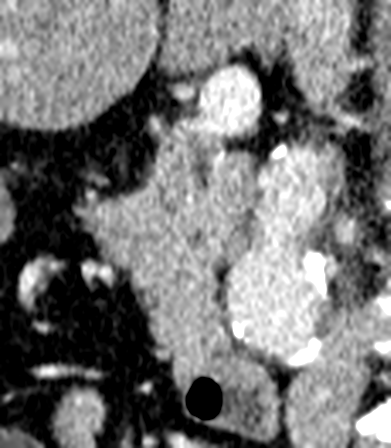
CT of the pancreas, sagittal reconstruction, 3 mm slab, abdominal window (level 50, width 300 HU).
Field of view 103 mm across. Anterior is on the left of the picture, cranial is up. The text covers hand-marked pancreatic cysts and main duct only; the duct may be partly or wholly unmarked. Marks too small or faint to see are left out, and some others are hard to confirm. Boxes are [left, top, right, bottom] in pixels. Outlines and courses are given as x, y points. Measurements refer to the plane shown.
- Cysts: A cyst is seen in the pancreas; it measures about 4 mm here.
- Measurements: The distance from it to the main pancreatic duct is about 8 mm.
- Main duct: The main pancreatic duct is cut across, about 3 mm wide.
- Position: Position of the cyst: (171, 208). Main duct: (197, 237).
- Impression: Pancreatic cyst. Main pancreatic duct up to about 3 mm in this view.